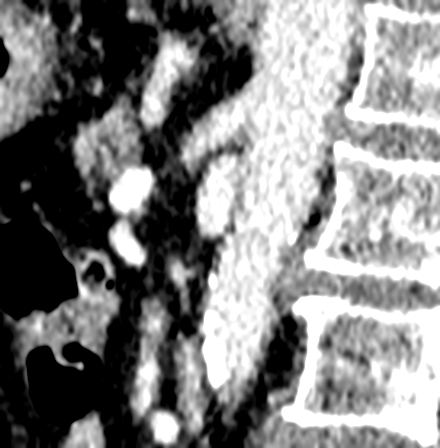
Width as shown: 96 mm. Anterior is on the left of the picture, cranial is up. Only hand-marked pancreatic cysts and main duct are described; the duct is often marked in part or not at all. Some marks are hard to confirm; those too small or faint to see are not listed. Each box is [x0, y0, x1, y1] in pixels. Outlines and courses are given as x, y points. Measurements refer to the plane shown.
CT of the pancreas, sagittal reformatted image, field of view limited to the pancreatic region, abdominal window (level 60, width 250 HU).
On this image: No pancreatic cyst is seen on this plane. The main pancreatic duct is cut across, about 2 mm in diameter. Main duct at (112, 148).
Conclusion: Main duct up to about 2 mm wide where seen.